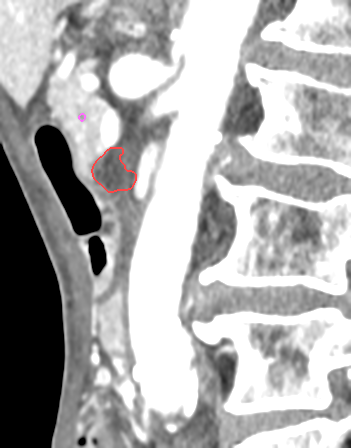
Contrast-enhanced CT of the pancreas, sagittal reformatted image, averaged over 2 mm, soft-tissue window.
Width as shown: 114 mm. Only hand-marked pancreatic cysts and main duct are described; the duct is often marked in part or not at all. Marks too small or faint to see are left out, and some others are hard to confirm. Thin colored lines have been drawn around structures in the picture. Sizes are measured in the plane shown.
FINDINGS: The structure outlined in red is a cystic lesion of the pancreas. The pink outline marks the main pancreatic duct. A cyst is seen in the pancreas; it measures about 14 mm here.
Conclusion: Pancreatic cyst.